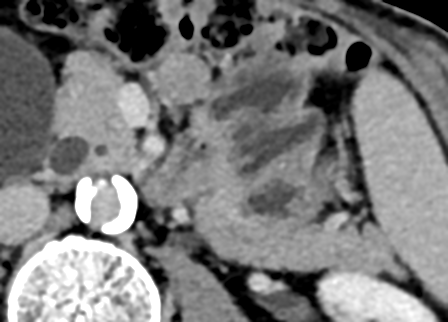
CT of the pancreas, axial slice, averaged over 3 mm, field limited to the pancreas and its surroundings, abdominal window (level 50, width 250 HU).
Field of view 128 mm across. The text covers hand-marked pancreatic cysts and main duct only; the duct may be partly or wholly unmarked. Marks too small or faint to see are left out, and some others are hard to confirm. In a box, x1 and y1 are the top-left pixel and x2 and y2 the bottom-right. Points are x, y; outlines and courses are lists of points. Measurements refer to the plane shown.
The main duct crosses this plane, about 3 mm in caliber. Main duct at (100, 149).